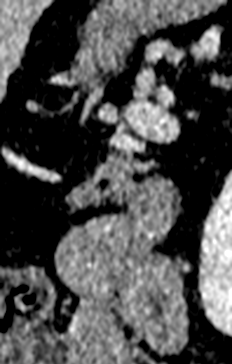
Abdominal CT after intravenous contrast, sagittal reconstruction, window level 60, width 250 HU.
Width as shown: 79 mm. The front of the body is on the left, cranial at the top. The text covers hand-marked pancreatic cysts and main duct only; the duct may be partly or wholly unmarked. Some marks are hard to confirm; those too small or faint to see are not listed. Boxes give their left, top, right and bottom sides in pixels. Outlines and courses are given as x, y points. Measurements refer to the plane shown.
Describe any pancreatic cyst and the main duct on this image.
A cystic lesion is seen in the pancreas; it measures about 5 mm here. Cyst at left=97, top=178, right=109, bottom=191.